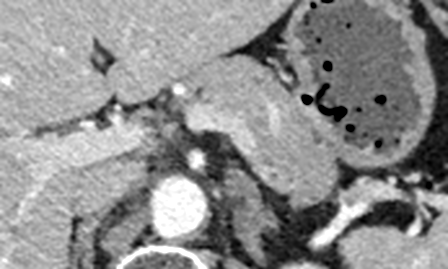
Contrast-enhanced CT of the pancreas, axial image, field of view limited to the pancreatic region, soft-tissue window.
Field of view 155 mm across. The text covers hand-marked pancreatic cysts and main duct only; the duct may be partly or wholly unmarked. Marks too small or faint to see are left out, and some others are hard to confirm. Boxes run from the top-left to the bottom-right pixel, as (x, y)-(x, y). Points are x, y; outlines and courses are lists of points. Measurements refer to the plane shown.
Findings: This slice shows a cystic lesion in the pancreas, about 4 mm. Cyst: (198, 91).
IMPRESSION: Pancreatic cystic lesion.